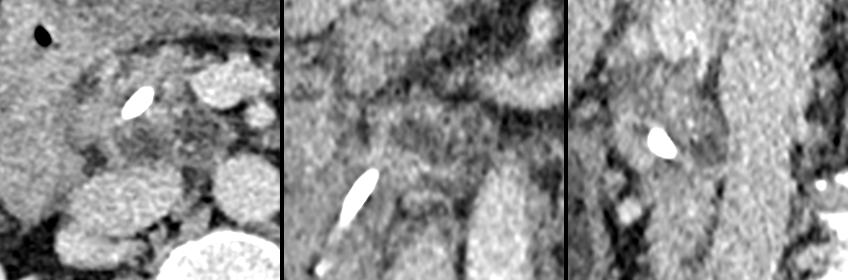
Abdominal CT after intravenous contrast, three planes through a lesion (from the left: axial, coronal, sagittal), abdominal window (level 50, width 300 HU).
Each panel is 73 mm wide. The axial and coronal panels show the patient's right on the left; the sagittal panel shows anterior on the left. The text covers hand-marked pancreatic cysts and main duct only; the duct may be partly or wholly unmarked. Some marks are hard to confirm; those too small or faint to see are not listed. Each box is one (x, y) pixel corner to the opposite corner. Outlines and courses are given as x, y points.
The three planes cross in a pancreatic cystic lesion. Here it spans about 16 mm from side to side, 10 mm from front to back and 14 mm from top to bottom. Its volume is about 1.5 mL. It extends beyond these planes, to about 27 mm at its longest. Its attenuation is about 15 HU; the surrounding tissue measures about 70 HU. The main duct can be seen on the axial and coronal panels, about 4 mm in caliber. The lesion lies less than 1 mm from the main pancreatic duct. Position of the cyst on the axial panel: (119, 128) to (171, 164). Cyst on the coronal panel at (390, 112) to (452, 163). Cyst on the sagittal panel at (689, 127) to (726, 165).